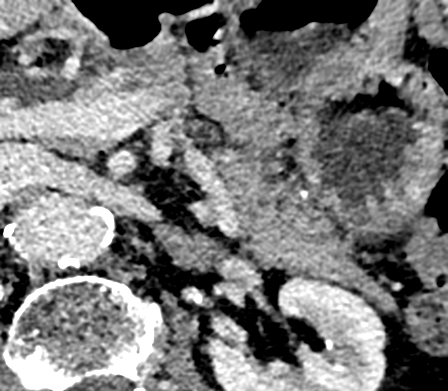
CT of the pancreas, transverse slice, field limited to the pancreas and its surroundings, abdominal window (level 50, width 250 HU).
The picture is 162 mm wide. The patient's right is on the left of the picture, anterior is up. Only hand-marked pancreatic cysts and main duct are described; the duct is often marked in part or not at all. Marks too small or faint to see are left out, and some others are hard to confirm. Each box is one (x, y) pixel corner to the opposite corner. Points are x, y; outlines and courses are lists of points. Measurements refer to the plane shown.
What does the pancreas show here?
This slice does not pass through a cyst. The main duct crosses this plane, about 3 mm in caliber. Position of the main duct: (131, 86).